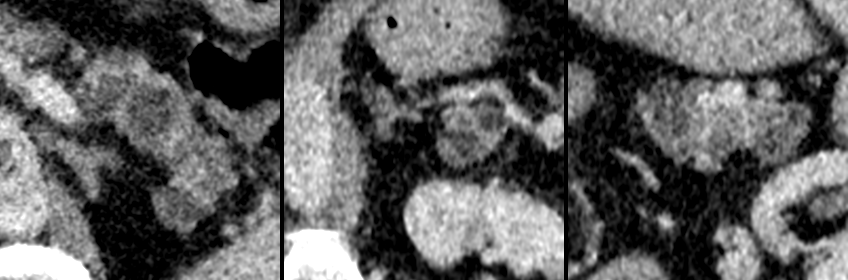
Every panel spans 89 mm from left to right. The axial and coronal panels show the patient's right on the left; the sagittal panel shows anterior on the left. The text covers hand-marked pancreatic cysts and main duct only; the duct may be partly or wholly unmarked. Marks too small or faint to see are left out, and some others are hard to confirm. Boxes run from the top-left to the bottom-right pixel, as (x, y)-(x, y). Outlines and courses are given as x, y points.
CT of the pancreas, axial, coronal and sagittal images through one lesion, left to right, window level 50, width 300 HU.
FINDINGS: All three panels show a cyst in the pancreas. Here it spans about 14 mm from side to side, 11 mm from front to back and 9 mm from top to bottom. Volume: about 0.58 mL. The panels also cut two other cysts. The central lesion measures about 5 HU. The edge of the cyst on the axial panel runs through (169, 188) (174, 188) (179, 192) (189, 193) (194, 202) (205, 208) (205, 212) (198, 218) (187, 222) (168, 220) (163, 210) (165, 201) (162, 196) (164, 191). Outline of the cyst on the coronal panel: (452, 128) (460, 128) (467, 133) (474, 134) (482, 146) (463, 155) (447, 141) (439, 137) (441, 134). Outline of the cyst on the sagittal panel: (770, 127) (784, 128) (793, 137) (772, 151) (768, 151) (758, 139).
Impression: Pancreatic cyst, up to 14 mm.